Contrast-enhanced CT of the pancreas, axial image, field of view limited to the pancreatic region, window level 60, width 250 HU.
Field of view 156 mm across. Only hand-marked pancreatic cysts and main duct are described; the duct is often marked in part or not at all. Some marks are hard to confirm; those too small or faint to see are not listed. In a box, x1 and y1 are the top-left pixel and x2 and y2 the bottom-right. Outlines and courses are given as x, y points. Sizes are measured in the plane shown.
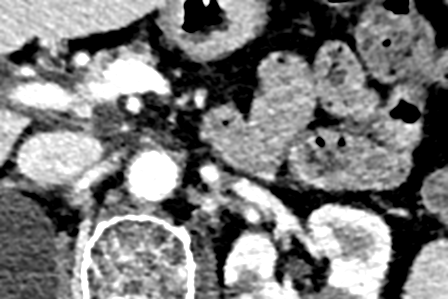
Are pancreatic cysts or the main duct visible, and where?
Pancreatic cystic lesion, about 5 mm in this plane. Cyst at (135, 48).